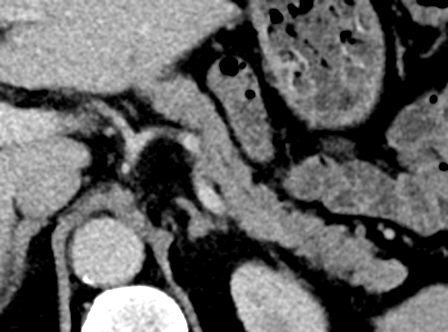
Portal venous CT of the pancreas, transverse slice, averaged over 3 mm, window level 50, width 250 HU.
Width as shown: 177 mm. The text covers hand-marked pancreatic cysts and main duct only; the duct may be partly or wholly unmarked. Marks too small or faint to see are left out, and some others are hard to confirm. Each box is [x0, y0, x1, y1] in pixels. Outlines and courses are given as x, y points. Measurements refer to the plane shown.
On this image: The main pancreatic duct meets this plane in two places, about 3 mm in diameter. First duct segment at (226, 164). Course of the second duct segment: 238,182 252,200.
Impression: Main pancreatic duct up to about 3 mm in this view.